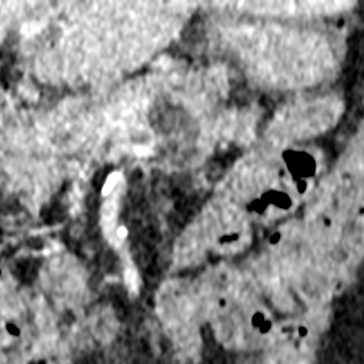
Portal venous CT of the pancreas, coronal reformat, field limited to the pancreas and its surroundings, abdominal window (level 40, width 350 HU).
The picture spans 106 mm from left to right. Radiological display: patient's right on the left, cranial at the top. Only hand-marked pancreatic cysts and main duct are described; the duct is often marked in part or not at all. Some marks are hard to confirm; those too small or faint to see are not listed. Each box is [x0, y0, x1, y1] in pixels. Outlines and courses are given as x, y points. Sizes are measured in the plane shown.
On this image: Three pancreatic cystic lesions are seen on this plane. They are listed from left to right on the picture. The first measures about 5 mm. The first is cut off by the edge of the picture. The second measures about 23 by 16 mm. The third measures about 3 mm. The second measures about 20 HU, against about 115 HU in the tissue around it. The third lies less than 1 mm from the main pancreatic duct on this image. The main duct is cut in two separate segments on this plane, about 2 mm in diameter. Position of the first cyst: [0, 162, 6, 178]. Outline of the second cyst: 157,91 164,92 172,98 180,100 199,125 200,134 196,141 197,158 195,160 178,165 154,159 157,147 162,138 150,126 147,114 150,109 152,98. Position of the third cyst: (217, 106). First duct segment at (61, 139). Second duct segment: (210, 113).
Impression: Three pancreatic cysts in this view. Main pancreatic duct up to about 2 mm in this view.